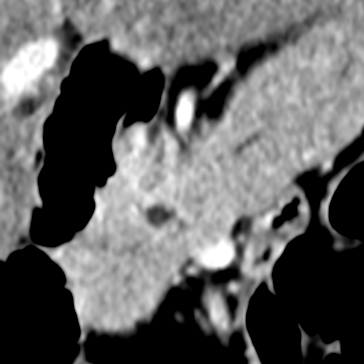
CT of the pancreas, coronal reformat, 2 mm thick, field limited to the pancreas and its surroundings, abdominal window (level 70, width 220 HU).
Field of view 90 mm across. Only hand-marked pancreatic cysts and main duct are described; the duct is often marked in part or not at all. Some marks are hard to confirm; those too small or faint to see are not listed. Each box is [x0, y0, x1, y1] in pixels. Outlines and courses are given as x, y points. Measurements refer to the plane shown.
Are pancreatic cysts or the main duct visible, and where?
This plane shows a cyst in the pancreas, about 7 x 5 mm. The main duct is cut in two separate segments on this plane, about 3 mm wide. Cyst: [146, 205, 171, 224]. Course of the first duct segment: 237,150 254,136. Second duct segment: (346, 68).